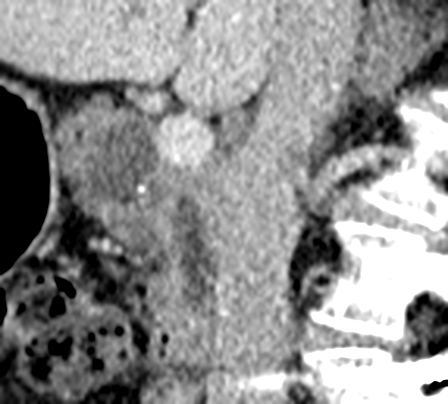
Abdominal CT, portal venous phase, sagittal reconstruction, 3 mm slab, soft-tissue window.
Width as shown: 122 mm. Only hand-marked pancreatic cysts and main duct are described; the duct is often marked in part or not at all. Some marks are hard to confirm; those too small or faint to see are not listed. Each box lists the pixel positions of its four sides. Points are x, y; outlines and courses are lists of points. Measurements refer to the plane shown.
A cyst is seen in the pancreas; it measures about 26 x 19 mm here. It measures about 30 HU. The main duct crosses this plane, about 4 mm wide. Cyst at left=80, top=116, right=158, bottom=203. Position of the main duct: (155, 188).